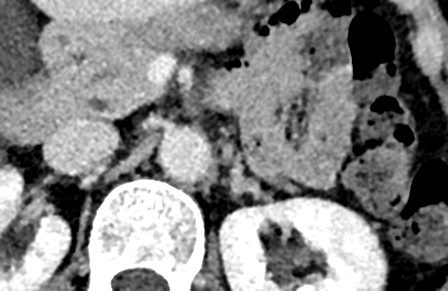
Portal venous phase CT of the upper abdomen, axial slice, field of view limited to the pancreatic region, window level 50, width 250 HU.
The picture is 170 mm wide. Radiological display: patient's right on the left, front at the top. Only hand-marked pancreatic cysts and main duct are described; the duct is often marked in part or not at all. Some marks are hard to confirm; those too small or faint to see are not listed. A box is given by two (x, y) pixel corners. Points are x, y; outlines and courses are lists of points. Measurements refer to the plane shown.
{"cysts": "This slice does not pass through a cyst.", "main duct": "The main duct crosses this plane, about 3 mm in diameter.", "position": "Position of the main duct: (100, 76).", "impression": "Main pancreatic duct up to about 3 mm in this view."}